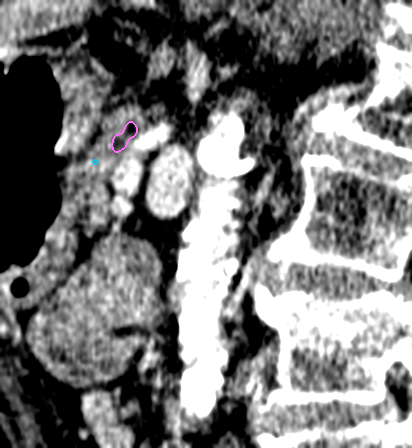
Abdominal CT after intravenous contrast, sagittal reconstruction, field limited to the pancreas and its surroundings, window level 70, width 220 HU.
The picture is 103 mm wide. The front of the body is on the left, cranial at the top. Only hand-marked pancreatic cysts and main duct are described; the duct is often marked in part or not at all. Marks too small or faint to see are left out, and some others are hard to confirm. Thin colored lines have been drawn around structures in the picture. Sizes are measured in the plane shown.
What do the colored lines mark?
The pink outline marks a pancreatic cyst. A cyst is seen in the pancreas; it measures about 8 x 3 mm here.